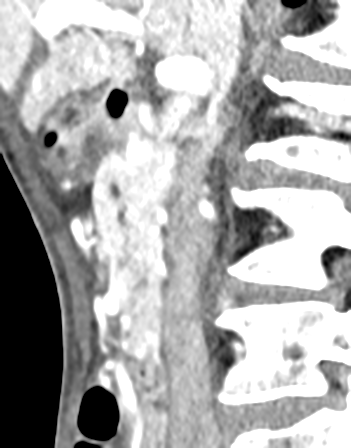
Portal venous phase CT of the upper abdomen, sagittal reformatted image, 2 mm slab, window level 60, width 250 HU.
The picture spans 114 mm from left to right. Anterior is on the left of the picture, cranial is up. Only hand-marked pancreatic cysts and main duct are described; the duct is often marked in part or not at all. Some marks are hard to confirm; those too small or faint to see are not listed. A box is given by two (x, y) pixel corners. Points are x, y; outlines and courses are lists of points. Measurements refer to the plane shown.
No pancreatic cyst is seen on this plane. The main duct crosses this plane, about 3 mm wide. Main duct at (114, 191).